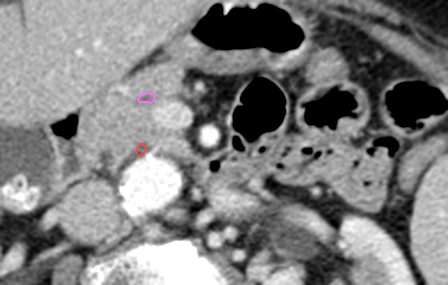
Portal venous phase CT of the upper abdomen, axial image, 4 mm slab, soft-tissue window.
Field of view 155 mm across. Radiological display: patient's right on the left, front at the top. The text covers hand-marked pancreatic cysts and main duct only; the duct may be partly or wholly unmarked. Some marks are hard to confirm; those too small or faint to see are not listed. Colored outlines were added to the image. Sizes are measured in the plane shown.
The structure outlined in red is a cystic lesion of the pancreas. The pink outline marks the main pancreatic duct. There is a pancreatic cystic lesion, measuring about 4 mm on this slice. The main pancreatic duct is cut across, about 2 mm in caliber.